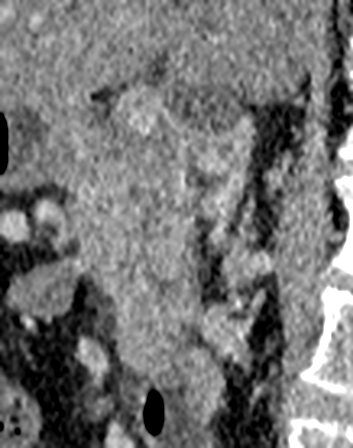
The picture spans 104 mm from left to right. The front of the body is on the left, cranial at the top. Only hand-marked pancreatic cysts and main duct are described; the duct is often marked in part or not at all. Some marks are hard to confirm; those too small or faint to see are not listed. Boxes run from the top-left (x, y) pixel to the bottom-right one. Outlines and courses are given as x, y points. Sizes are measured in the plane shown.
CT of the pancreas, sagittal reconstruction, window level 50, width 300 HU.
- Cysts: Two pancreatic cysts are seen on this plane. From left to right on the picture: The first measures about 4 mm. The second measures about 6 x 4 mm.
- Position: Position of the first cyst: (133, 191). Position of the second cyst: (152, 276) to (169, 294).
- Impression: Two cystic lesions of the pancreas on this image.